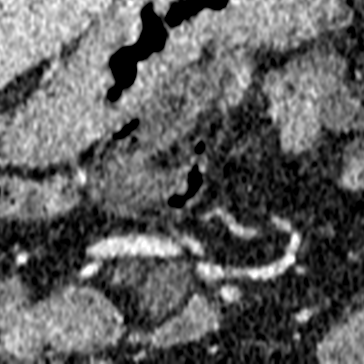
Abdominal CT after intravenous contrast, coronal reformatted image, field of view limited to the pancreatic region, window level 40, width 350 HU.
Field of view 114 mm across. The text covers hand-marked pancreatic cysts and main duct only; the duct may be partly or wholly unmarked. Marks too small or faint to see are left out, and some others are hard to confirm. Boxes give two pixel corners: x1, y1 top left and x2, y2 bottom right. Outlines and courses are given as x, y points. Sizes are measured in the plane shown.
On this image: This plane shows a cystic lesion in the pancreas, about 26 x 20 mm. Position of the cyst: x1=114 y1=256 x2=191 y2=318.
IMPRESSION: Cystic lesion in the pancreas.